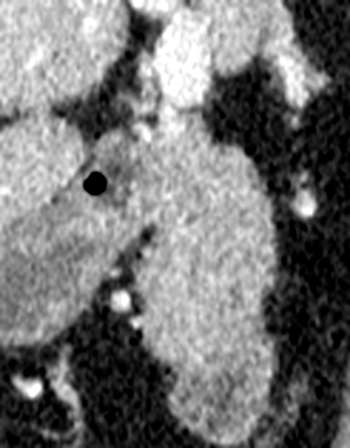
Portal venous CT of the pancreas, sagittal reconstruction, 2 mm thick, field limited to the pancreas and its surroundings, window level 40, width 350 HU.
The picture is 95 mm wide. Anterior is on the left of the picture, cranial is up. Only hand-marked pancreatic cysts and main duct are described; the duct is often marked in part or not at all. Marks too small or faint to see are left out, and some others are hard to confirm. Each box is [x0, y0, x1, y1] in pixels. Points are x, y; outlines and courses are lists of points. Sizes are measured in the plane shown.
The main pancreatic duct is cut across, about 2 mm wide. Main duct: (236, 295).